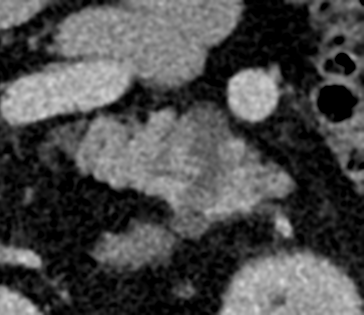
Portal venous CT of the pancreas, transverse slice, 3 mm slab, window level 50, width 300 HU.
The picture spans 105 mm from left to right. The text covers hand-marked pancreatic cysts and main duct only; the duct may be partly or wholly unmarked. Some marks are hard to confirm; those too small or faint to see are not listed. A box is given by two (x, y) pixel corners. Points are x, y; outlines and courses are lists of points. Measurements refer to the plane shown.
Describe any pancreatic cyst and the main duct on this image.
This slice shows a cystic lesion in the pancreas, about 39 by 12 mm. It measures about 15 HU. Outline of the cyst: (204, 104) (213, 106) (225, 121) (228, 138) (221, 149) (221, 155) (226, 167) (220, 177) (216, 194) (204, 196) (199, 203) (204, 214) (201, 229) (196, 234) (182, 235) (173, 227) (183, 203) (182, 193) (197, 172) (187, 153) (194, 133) (186, 121) (186, 116) (193, 108).